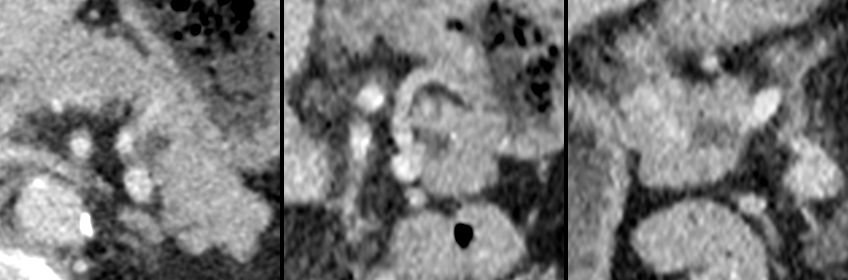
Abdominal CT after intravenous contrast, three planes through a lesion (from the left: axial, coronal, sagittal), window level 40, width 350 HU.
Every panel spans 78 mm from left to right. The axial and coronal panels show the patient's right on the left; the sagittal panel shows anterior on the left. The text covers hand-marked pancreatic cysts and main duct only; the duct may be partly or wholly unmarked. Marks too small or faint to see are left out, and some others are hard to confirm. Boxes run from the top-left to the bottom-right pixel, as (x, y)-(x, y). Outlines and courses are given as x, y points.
Findings: The three planes cross in a pancreatic cystic lesion. Here it spans about 10 mm from side to side, 9 mm from front to back and 9 mm from top to bottom. It measures about 10 HU, against about 95 HU in the tissue around it. The main pancreatic duct is visible on the axial panel, about 3 mm in diameter. Outline of the cyst on the axial panel: (152, 131) (158, 131) (168, 137) (170, 144) (161, 153) (150, 159) (146, 159) (142, 157) (139, 151) (139, 144). Outline of the cyst on the coronal panel: (427, 129) (444, 132) (449, 135) (448, 152) (445, 155) (435, 158) (429, 155) (415, 141). Outline of the cyst on the sagittal panel: (699, 117) (711, 118) (722, 124) (715, 142) (700, 148) (694, 148) (691, 145) (691, 133).
Impression: 10 mm cystic lesion in the pancreas.